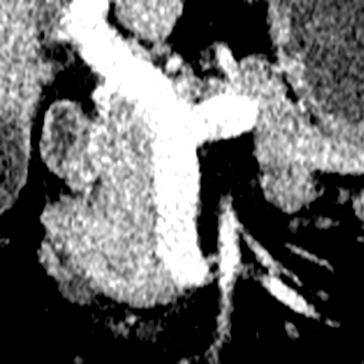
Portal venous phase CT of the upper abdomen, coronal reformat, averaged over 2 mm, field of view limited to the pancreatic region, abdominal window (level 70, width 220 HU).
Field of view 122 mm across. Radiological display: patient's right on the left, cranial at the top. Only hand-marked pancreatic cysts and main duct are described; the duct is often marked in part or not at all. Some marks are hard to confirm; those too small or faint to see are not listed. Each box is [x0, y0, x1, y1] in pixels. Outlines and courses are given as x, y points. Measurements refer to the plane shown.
- Cysts: This plane shows a cyst in the pancreas, about 12 x 11 mm.
- Measurements: Its attenuation is about 35 HU.
- Position: Cyst: [63, 273, 97, 307].
- Impression: 12 mm cyst in the pancreas.